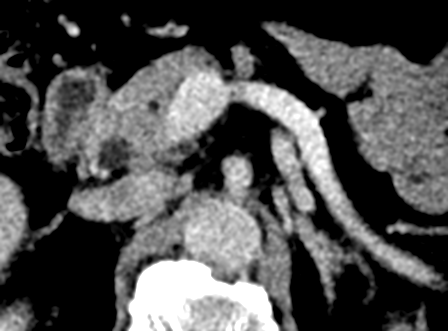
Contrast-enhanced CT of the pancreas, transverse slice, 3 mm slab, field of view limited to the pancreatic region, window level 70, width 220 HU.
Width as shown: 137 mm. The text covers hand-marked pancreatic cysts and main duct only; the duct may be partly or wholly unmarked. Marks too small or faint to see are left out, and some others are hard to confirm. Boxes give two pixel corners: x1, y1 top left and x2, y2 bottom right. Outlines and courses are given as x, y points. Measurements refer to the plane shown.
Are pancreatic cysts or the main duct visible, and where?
This slice does not pass through a cyst. The main duct crosses this plane, about 3 mm in diameter. Position of the main duct: (153, 105).